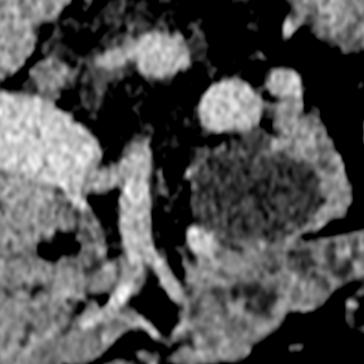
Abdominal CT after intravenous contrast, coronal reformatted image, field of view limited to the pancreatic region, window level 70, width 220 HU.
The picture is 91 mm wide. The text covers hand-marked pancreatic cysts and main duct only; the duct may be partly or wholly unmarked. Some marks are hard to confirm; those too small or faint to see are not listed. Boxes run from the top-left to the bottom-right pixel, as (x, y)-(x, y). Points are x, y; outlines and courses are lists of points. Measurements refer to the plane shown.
{"cysts": "A cyst is seen in the pancreas; it measures about 34 x 26 mm here.", "measurements": "It measures about 5 HU.", "position": "Position of the cyst: (189, 135)-(323, 242).", "impression": "34 mm cyst in the pancreas."}